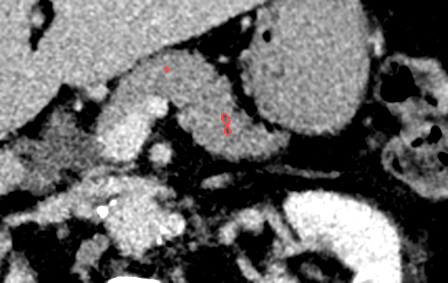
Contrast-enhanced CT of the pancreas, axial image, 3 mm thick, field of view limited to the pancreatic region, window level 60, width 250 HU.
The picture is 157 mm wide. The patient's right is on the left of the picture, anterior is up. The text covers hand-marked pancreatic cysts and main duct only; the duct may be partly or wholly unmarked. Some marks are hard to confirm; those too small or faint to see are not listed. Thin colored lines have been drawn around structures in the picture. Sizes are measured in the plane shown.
The red outline marks the main pancreatic duct. No pancreatic cyst is seen on this slice. The main pancreatic duct is cut across, about 3 mm wide.